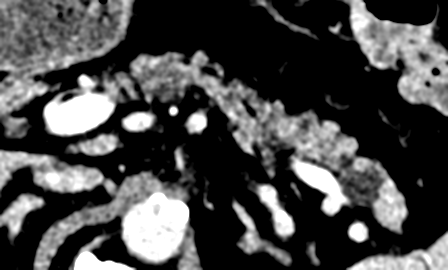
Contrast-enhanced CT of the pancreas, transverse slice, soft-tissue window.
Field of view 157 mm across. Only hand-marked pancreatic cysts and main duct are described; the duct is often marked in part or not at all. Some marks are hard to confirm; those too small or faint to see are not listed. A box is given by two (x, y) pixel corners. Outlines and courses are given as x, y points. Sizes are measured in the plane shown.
{"cysts": "This slice shows a cystic lesion in the pancreas, about 14 by 12 mm.", "measurements": "It measures about 20 HU.", "position": "Position of the cyst: (341, 170)-(381, 204).", "impression": "14 mm cystic lesion in the pancreas."}